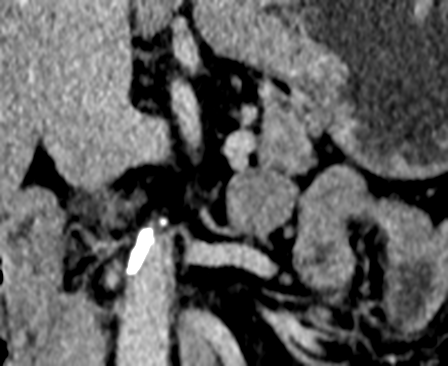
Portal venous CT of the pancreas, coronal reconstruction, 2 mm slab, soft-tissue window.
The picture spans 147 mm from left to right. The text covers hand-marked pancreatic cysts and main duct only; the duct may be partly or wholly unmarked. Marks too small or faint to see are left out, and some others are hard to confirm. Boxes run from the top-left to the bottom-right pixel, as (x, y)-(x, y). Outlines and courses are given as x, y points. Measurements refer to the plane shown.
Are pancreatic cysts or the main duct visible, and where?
The main pancreatic duct is cut across, about 3 mm in diameter. Position of the main duct: (284, 105).